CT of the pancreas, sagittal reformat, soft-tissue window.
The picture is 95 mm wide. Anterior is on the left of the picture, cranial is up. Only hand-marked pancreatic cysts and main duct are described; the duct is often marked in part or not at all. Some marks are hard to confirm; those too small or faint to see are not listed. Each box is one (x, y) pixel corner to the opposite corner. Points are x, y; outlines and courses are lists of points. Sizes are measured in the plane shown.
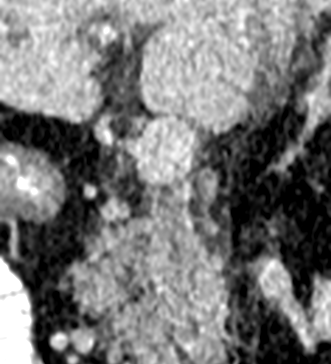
- Cysts: There is a pancreatic cystic lesion, measuring about 6 by 5 mm on this plane.
- Position: Cyst: (134, 233) to (151, 253).
- Impression: Cystic lesion in the pancreas.